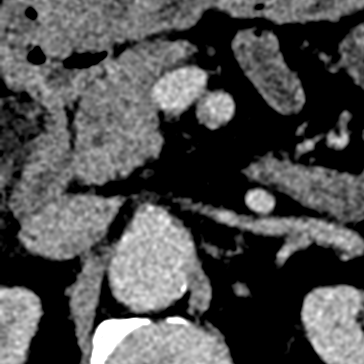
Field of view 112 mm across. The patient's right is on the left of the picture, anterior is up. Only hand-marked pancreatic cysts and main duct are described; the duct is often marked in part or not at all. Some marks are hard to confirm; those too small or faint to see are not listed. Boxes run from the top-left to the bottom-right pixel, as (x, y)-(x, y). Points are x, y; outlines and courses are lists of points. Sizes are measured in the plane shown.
CT of the pancreas, transverse slice, field of view limited to the pancreatic region, window level 70, width 220 HU.
{"cysts": "A cyst is seen in the pancreas; it measures about 4 mm here.", "position": "Position of the cyst: (111, 117).", "impression": "Cyst in the pancreas."}